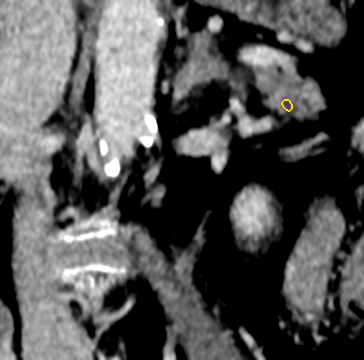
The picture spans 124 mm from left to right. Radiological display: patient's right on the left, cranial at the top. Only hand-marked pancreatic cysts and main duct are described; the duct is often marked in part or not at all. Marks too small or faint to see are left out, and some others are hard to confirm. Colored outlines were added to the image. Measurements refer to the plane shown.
Abdominal CT after intravenous contrast, coronal reformat, averaged over 2 mm, field of view limited to the pancreatic region, abdominal window (level 70, width 220 HU).
The yellow outline marks a pancreatic cyst. There is a pancreatic cystic lesion, measuring about 4 mm on this plane.